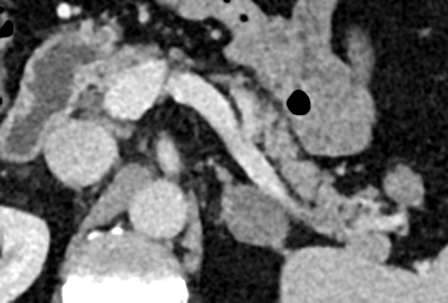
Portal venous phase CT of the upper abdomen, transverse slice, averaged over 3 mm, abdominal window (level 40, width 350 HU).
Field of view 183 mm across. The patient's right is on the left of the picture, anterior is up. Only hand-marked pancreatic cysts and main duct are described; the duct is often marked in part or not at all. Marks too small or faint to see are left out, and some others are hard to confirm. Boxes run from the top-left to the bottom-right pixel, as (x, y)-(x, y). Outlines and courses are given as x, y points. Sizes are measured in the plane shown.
FINDINGS: This slice does not pass through a cyst. The main pancreatic duct is cut across, about 3 mm wide. Main duct: (133, 62).
Conclusion: Main duct up to about 3 mm wide where seen.